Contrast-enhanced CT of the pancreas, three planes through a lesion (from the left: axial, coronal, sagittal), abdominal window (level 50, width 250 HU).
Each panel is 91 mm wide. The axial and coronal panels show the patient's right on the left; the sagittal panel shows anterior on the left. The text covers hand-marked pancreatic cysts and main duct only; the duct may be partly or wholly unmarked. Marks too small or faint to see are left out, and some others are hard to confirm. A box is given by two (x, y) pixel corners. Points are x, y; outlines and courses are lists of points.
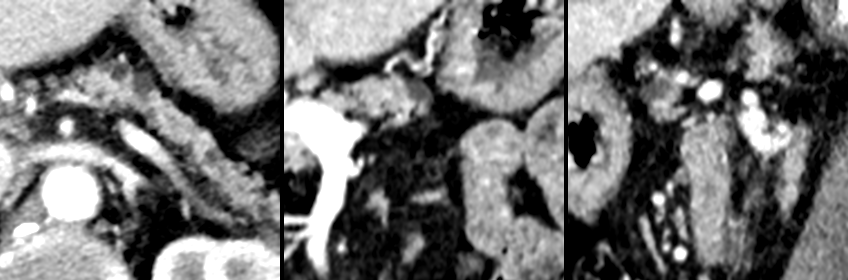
Description: All three panels show a cyst in the pancreas. On these planes it measures about 7 mm transverse, 10 mm anteroposterior and 7 mm craniocaudal. Three further cysts are also in view. Outline of the cyst on the axial panel: (141, 72) (148, 72) (151, 75) (153, 82) (149, 93) (144, 98) (141, 98) (136, 94) (132, 84) (134, 76). The edge of the cyst on the coronal panel runs through (408, 81) (422, 82) (428, 90) (428, 96) (419, 101) (410, 97) (406, 85). The edge of the cyst on the sagittal panel runs through (658, 79) (668, 80) (668, 88) (662, 97) (645, 101) (640, 95) (640, 90) (646, 84).
IMPRESSION: Pancreatic cyst, up to 10 mm.